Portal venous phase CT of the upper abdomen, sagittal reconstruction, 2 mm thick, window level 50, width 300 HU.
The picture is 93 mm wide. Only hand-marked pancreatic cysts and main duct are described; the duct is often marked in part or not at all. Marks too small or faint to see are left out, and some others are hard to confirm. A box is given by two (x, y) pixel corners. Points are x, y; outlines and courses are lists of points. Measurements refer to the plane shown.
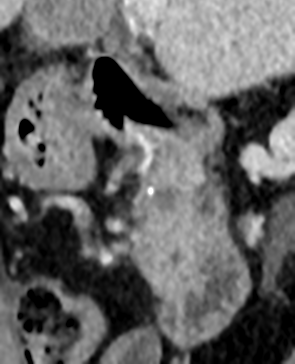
This plane shows a cyst in the pancreas, about 12 by 8 mm. Its attenuation is about 40 HU; the surrounding tissue measures about 80 HU. The edge of the cyst runs through (160, 181) (170, 181) (179, 188) (179, 193) (175, 201) (175, 209) (173, 213) (168, 216) (160, 214) (154, 200) (155, 190).